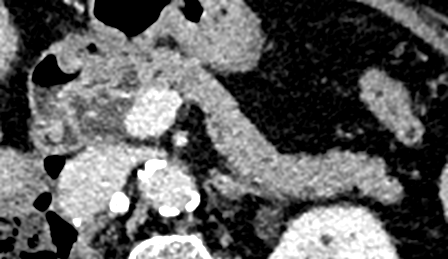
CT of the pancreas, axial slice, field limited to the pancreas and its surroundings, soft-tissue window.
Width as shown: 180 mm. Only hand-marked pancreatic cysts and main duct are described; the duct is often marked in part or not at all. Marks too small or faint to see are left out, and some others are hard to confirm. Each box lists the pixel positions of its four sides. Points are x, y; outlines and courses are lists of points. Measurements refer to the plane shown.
- Cysts: There are two pancreatic cysts in view. From left to right on the picture: The first measures about 7 x 5 mm. The second is about 4 mm.
- Main duct: The main pancreatic duct meets this plane in two places, about 3 mm in caliber.
- Position: First cyst at left=122, top=71, right=135, bottom=86. Second cyst at (266, 160). First duct segment: (159, 71). Second duct segment at (195, 79).
- Impression: Two cystic lesions of the pancreas on this image. Main duct up to about 3 mm wide where seen.